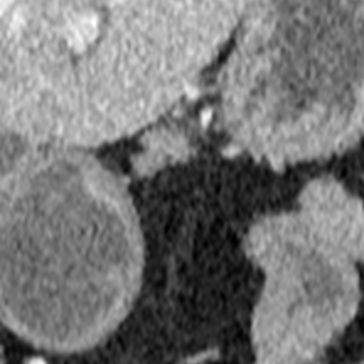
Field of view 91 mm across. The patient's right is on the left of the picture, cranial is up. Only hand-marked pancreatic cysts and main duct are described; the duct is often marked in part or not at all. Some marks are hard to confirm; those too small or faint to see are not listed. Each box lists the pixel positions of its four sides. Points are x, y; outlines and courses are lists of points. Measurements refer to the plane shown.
Abdominal CT, portal venous phase, coronal reformatted image, window level 40, width 350 HU.
Findings: A cystic lesion is seen in the pancreas; it measures about 5 mm here. Cyst: left=179, top=120, right=199, bottom=137.
Conclusion: Cystic lesion in the pancreas.